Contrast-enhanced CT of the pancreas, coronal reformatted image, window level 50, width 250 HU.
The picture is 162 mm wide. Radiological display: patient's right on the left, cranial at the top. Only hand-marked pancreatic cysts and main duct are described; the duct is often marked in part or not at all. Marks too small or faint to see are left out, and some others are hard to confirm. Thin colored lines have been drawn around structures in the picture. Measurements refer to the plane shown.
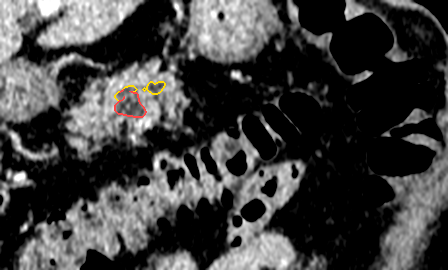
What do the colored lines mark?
The red outline marks a pancreatic cyst. The yellow outline marks the main pancreatic duct. There is a pancreatic cyst, measuring about 12 by 9 mm on this plane. It measures about 15 HU, against about 100 HU in the tissue around it. It lies less than 1 mm from the main pancreatic duct on this image. The main duct is cut in three separate segments on this plane, about 2 mm wide.